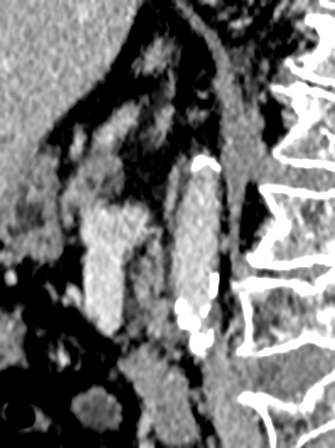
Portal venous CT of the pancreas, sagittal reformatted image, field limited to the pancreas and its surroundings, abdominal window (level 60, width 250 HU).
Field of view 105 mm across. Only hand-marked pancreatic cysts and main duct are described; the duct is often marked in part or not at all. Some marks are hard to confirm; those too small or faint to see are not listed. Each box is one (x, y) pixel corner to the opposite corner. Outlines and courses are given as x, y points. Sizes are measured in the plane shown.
- Cysts: A cyst is seen in the pancreas; it measures about 10 by 8 mm here.
- Measurements: Its attenuation is about 25 HU; the surrounding tissue measures about 75 HU.
- Main duct: The main pancreatic duct is cut across, about 3 mm in diameter.
- Position: Cyst: (128, 299) to (152, 329). Main duct: (91, 184).
- Impression: Cyst in the pancreas. Main duct up to about 3 mm wide where seen.